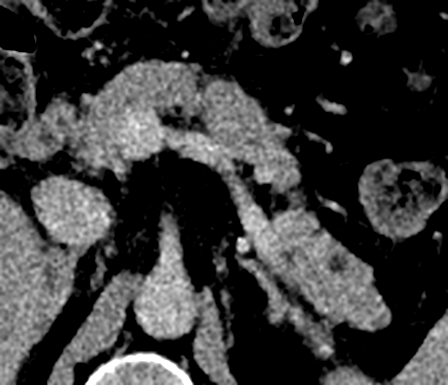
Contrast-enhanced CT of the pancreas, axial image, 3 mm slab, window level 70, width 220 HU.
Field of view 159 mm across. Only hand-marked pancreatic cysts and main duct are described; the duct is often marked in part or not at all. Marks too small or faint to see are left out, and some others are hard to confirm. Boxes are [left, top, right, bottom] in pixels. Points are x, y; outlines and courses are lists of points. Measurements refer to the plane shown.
Pancreatic cystic lesion, about 7 by 6 mm in this plane. Its attenuation is about 10 HU. Cyst at [329, 254, 346, 273].